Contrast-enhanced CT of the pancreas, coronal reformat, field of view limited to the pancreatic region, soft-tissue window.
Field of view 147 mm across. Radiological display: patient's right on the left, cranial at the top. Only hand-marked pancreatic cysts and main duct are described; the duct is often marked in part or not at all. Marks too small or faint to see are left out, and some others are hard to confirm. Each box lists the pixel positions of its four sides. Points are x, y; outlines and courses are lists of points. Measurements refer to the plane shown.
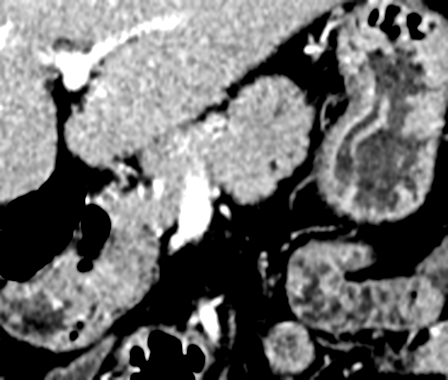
- Cysts: This plane shows a cystic lesion in the pancreas, about 4 mm.
- Main duct: The main pancreatic duct is cut across, about 2 mm in caliber.
- Position: Cyst at (272, 163). Main duct: (279, 111).
- Impression: Pancreatic cystic lesion. Main duct up to about 2 mm wide where seen.